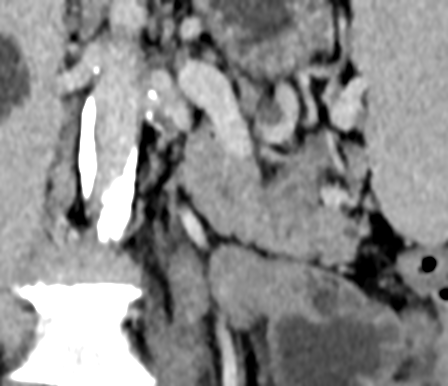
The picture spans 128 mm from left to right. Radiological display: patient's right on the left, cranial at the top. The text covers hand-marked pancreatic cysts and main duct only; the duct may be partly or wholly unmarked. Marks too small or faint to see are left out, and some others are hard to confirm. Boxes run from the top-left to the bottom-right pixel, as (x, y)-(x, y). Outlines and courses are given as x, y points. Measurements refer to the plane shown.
Portal venous CT of the pancreas, coronal reconstruction, 2 mm thick, window level 50, width 250 HU.
{"cysts": "No pancreatic cyst is seen on this plane.", "main duct": "The main pancreatic duct is cut across, about 2 mm in diameter.", "position": "Main duct at (224, 190).", "impression": "Main duct up to about 2 mm wide where seen."}